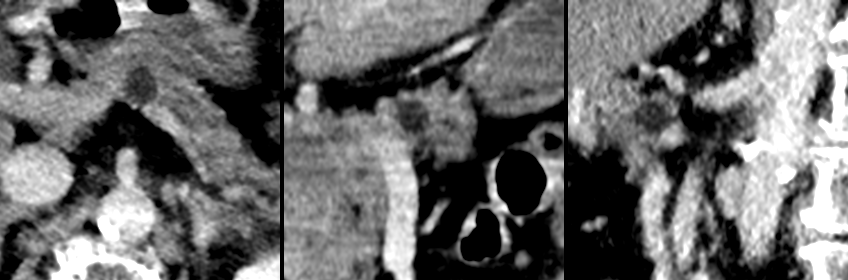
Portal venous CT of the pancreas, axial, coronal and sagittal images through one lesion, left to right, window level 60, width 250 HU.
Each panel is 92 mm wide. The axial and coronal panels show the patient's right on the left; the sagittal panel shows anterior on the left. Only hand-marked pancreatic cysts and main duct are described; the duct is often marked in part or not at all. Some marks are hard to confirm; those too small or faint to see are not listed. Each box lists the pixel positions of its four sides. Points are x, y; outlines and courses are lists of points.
Description: Pancreatic cyst, seen in three planes. Here it spans about 11 mm from side to side, 13 mm from front to back and 12 mm from top to bottom. Its volume is about 0.75 mL. Its attenuation is about -15 HU. The main duct can be seen on the axial and coronal panels, about 4 mm wide. Cyst on the axial panel: left=124, top=65, right=157, bottom=105. Cyst on the coronal panel at left=396, top=101, right=429, bottom=135. Cyst on the sagittal panel at left=633, top=99, right=673, bottom=134.
Conclusion: Pancreatic cyst, up to 13 mm.